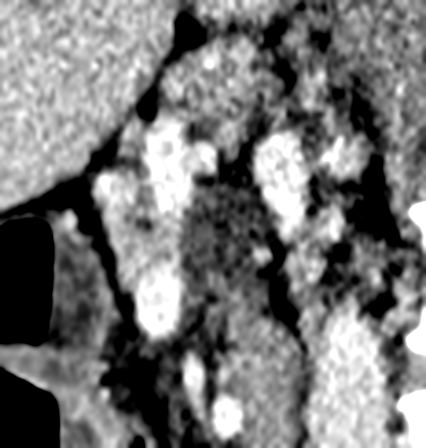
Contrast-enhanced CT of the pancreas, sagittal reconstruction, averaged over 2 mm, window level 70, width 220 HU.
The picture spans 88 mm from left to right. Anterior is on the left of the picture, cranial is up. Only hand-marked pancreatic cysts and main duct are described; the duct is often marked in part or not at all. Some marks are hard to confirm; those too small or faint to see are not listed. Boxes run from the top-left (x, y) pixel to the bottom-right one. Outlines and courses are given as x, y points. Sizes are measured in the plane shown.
This plane shows a cyst in the pancreas, about 21 x 20 mm. It measures about 10 HU. It lies about 6 mm from the main duct. The main duct crosses this plane, about 3 mm in caliber. Cyst: (178, 180) to (273, 278). Main duct at (144, 224).